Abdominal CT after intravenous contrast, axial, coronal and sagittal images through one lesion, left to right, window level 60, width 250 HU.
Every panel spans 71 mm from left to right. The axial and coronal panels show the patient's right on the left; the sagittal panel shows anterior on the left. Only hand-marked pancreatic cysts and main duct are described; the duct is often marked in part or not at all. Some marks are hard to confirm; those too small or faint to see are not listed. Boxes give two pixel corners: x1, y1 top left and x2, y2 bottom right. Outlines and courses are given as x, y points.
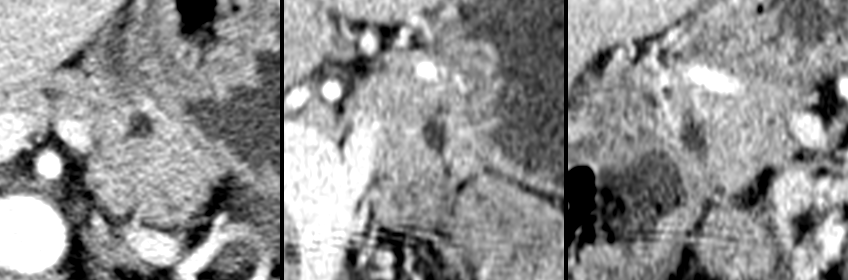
On this image: The three planes cross in a pancreatic cyst. Here it spans about 7 mm from side to side, 7 mm from front to back and 11 mm from top to bottom. The panels also cut one other cyst. The main duct can be seen on the axial, coronal and sagittal panels, about 3 mm in caliber. The lesion comes within 1 mm of the main duct. Position of the cyst on the axial panel: x1=127 y1=113 x2=153 y2=137. Outline of the cyst on the coronal panel: 431,117 442,122 445,127 446,142 443,151 438,154 428,148 422,135 423,126. Outline of the cyst on the sagittal panel: 691,119 700,126 706,141 707,157 705,163 700,162 688,151 681,140 683,126.
Conclusion: Pancreatic cyst, up to 11 mm.